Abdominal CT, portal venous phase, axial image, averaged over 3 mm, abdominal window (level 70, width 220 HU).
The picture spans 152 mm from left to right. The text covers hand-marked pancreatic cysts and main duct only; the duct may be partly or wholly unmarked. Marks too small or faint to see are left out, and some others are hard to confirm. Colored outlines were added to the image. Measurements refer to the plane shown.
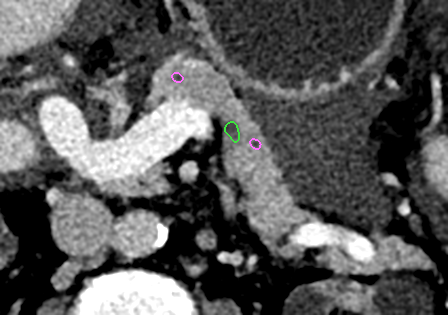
FINDINGS: The green outline marks a pancreatic cyst. The pink outline marks the main pancreatic duct. Pancreatic cyst, about 6 by 4 mm in this plane. The main pancreatic duct meets this plane in two places, about 3 mm in diameter.
Conclusion: Cyst in the pancreas. Main duct up to about 3 mm wide where seen.